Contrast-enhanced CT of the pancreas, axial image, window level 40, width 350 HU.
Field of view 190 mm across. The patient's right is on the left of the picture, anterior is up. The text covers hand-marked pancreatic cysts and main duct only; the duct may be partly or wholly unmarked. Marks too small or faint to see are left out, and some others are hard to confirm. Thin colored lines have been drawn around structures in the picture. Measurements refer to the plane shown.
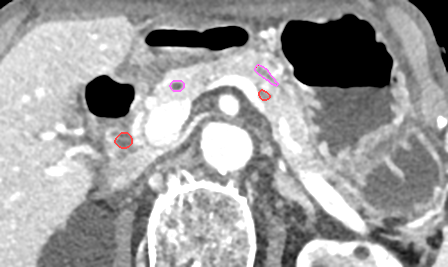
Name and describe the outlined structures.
The structures outlined in red are cystic lesions of the pancreas. The pink outline marks the main pancreatic duct. There are two pancreatic cysts in view. They are listed from left to right on the picture. The first is about 7 by 6 mm. The second is about 4 mm. The main duct is cut in two separate segments on this slice, 2 to 4 mm in diameter.